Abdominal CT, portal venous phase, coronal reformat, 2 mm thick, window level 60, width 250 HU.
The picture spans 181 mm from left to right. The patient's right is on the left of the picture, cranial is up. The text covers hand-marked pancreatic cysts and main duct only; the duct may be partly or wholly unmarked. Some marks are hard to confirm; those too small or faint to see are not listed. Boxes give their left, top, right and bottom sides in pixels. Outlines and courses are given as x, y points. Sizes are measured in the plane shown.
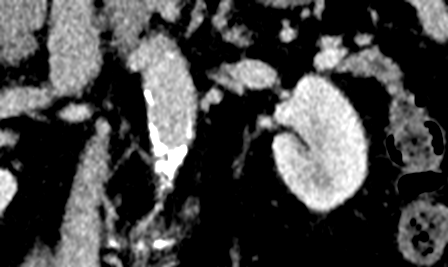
Findings: Pancreatic cyst, about 7 x 4 mm in this plane. Position of the cyst: left=372, top=59, right=386, bottom=71.
Summary: Pancreatic cyst.